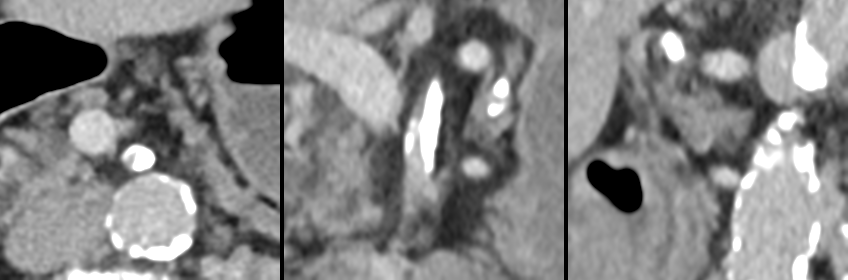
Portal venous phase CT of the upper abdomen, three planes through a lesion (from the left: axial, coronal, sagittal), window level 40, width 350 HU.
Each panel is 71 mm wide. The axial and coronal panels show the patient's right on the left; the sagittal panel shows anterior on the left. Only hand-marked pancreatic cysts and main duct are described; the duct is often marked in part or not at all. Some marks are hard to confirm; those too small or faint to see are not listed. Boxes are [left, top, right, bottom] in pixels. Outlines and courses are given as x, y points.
- Lesion: All three panels show a cyst in the pancreas. On these planes it measures about 8 mm transverse, 7 mm anteroposterior and 7 mm craniocaudal. Part of it lies outside these three planes; its longest dimension is about 12 mm. The panels also cut one other cyst.
- Position: Outline of the cyst on the axial panel: 196,143 204,148 202,163 190,170 177,171 174,164 182,150. Cyst on the coronal panel: [463, 117, 489, 143]. Position of the cyst on the sagittal panel: [711, 128, 738, 152].
- Impression: Pancreatic cyst, up to 12 mm.